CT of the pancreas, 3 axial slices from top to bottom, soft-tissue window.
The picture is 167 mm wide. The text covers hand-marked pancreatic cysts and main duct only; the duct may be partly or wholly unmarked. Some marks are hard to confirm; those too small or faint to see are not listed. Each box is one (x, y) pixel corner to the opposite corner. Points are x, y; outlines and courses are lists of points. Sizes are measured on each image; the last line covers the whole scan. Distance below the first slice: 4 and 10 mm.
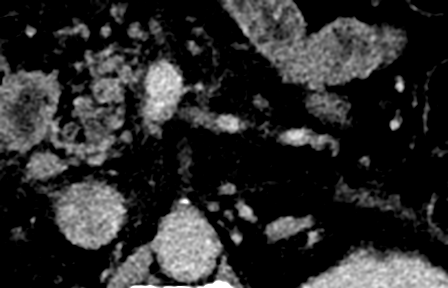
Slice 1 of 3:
There is a pancreatic cystic lesion, measuring about 8 x 6 mm on this slice. Position of the cyst: (93, 114) to (107, 133).
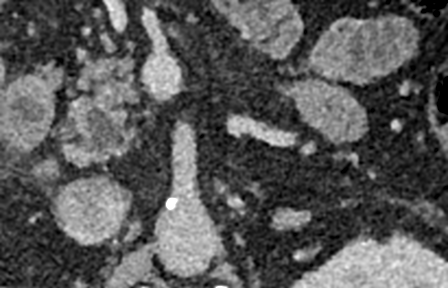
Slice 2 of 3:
A cystic lesion is seen in the pancreas; it measures about 1.7 x 1.0 cm here. Cyst at (86, 107) to (114, 150).
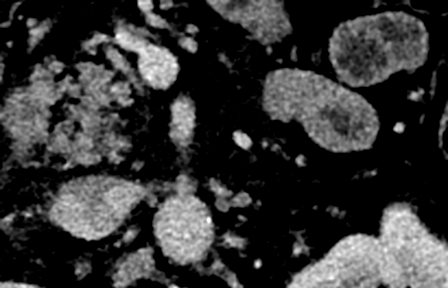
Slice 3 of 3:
There is a pancreatic cystic lesion, measuring about 8 by 4 mm on this slice. Position of the cyst: (94, 124) to (106, 142).
IMPRESSION: One cystic lesion in the pancreas, 18 mm.